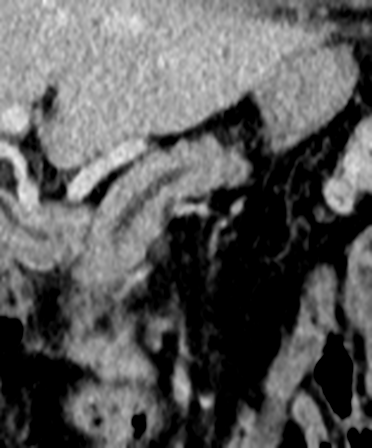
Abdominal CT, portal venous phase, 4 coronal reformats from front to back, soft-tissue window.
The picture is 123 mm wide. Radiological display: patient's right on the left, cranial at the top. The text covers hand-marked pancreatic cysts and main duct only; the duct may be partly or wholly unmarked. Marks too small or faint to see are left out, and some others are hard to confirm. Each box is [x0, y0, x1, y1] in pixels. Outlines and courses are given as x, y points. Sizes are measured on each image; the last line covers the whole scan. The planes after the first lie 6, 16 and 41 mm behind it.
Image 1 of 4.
A 35 mm stretch of the main pancreatic duct lies in the plane, about 4 mm in caliber. Course of the main duct: 116,241 126,218 142,197 156,185 180,170.
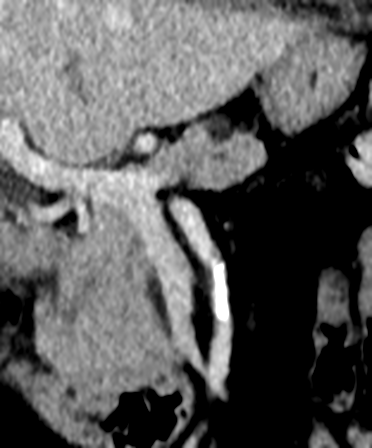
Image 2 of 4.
This plane shows a cystic lesion in the pancreas, about 10 by 9 mm. Its attenuation is about 5 HU. The main duct crosses this plane, about 2 mm wide. Cyst at [207, 115, 233, 143]. Position of the main duct: (220, 156).
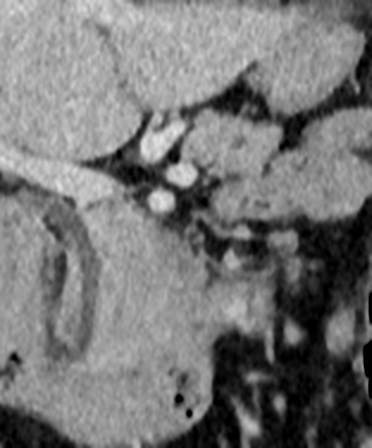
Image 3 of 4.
No pancreatic cyst is seen on this plane. The main duct crosses this plane, about 3 mm in caliber. Main duct: (240, 141).
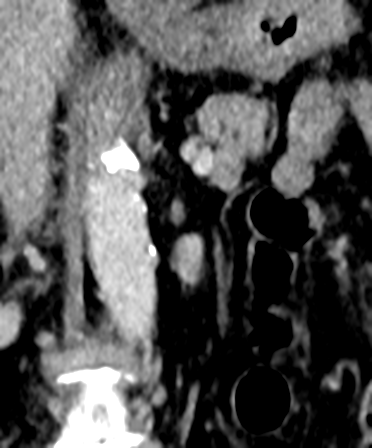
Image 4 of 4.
No pancreatic cyst is seen on this plane. The main duct crosses this plane, about 3 mm in caliber. Main duct: (235, 133).
IMPRESSION: One cystic lesion in the pancreas, 12 mm. Main pancreatic duct up to about 4 mm.